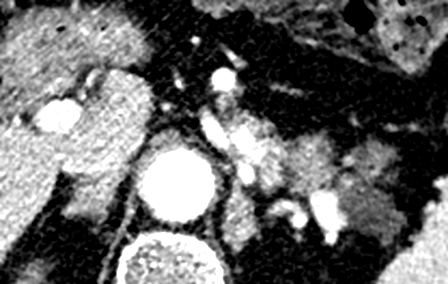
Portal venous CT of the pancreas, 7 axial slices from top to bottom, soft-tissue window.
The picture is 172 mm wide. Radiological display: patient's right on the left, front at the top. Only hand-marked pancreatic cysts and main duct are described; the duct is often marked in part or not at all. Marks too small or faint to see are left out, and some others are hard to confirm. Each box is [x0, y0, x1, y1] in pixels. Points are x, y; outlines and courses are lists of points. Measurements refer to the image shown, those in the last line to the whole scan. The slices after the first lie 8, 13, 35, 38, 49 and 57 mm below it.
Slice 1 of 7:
There is a pancreatic cystic lesion, measuring about 22 by 17 mm on this slice. Cyst at [341, 187, 394, 232].
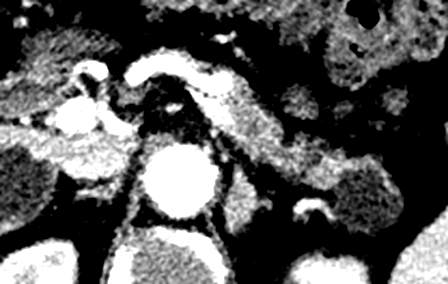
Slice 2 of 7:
Two pancreatic cystic lesions are seen on this slice. From left to right on the picture: The first measures about 4 mm. The second measures about 27 x 22 mm. First cyst at (317, 157). Second cyst: [336, 167, 399, 231].
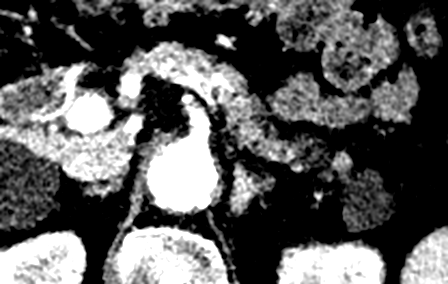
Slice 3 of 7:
This slice shows two cystic lesions in the pancreas. From left to right on the picture: The first is about 17 by 13 mm. The second measures about 22 x 16 mm. First cyst at [291, 131, 329, 169]. Position of the second cyst: [342, 176, 390, 227].
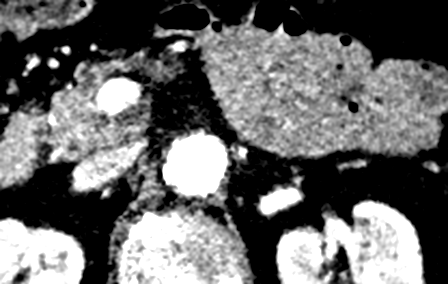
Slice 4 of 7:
This slice shows two cystic lesions in the pancreas. They are listed from left to right on the picture. The first measures about 7 by 3 mm. The second is about 14 x 7 mm. First cyst: [91, 114, 107, 124]. Position of the second cyst: [115, 104, 147, 128].
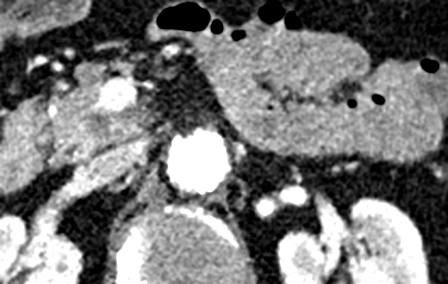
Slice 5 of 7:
Two pancreatic cystic lesions are seen on this slice. From left to right on the picture: The first measures about 10 by 8 mm. The second is about 11 x 5 mm. First cyst at [87, 114, 107, 135]. Position of the second cyst: [119, 104, 145, 118].
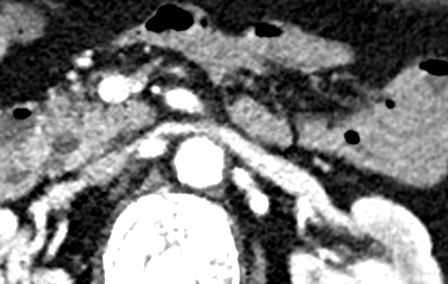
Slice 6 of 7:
Pancreatic cystic lesion, about 10 by 7 mm in this plane. Cyst: [52, 135, 75, 153].
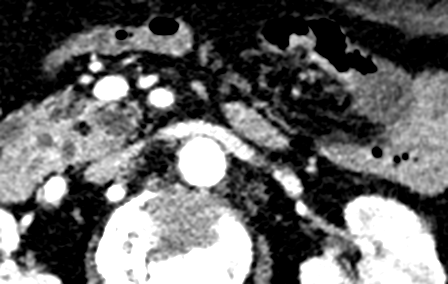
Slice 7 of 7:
This slice shows a cystic lesion in the pancreas, about 14 x 9 mm. Cyst: [97, 108, 129, 133].
Summary: Largest pancreatic cystic lesion up to 31 mm.